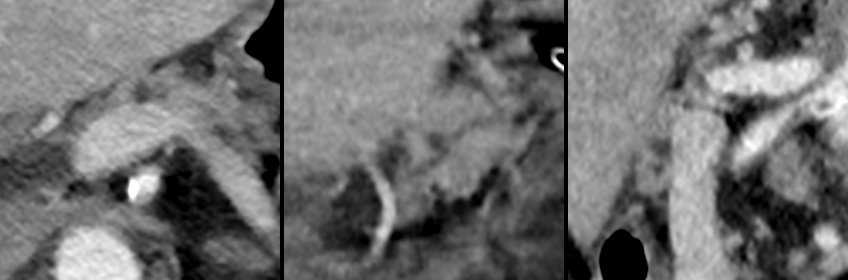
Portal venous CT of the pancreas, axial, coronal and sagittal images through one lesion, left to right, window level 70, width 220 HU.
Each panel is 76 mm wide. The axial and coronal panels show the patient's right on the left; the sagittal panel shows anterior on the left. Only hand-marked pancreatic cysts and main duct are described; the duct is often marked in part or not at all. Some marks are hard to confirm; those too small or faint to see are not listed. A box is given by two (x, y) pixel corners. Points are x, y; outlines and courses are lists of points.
FINDINGS: All three panels show a cyst in the pancreas. Dimensions on these planes: 5 (transverse) x 6 (AP) x 7 (craniocaudal) mm. The main pancreatic duct is visible on the coronal and sagittal panels, about 3 mm wide. The lesion comes within 1 mm of the main duct. Position of the cyst on the axial panel: (132, 83)-(149, 103). Position of the cyst on the coronal panel: (426, 128)-(445, 154). Cyst on the sagittal panel: (651, 134)-(671, 159).
Conclusion: Pancreatic cyst, up to 7 mm.